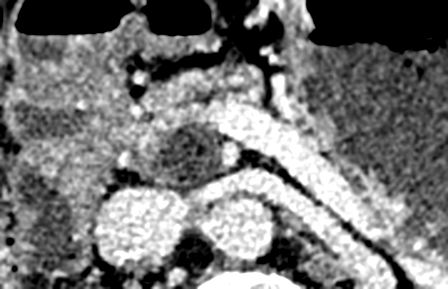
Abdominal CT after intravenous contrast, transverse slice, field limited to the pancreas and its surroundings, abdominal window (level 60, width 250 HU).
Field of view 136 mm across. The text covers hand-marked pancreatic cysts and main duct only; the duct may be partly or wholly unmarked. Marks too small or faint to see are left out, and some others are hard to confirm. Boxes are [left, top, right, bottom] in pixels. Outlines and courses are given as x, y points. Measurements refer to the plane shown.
This slice shows two cysts in the pancreas. From left to right on the picture: The first is about 23 x 18 mm. The second measures about 8 x 7 mm. The first measures about 10 HU, against about 100 HU in the tissue around it. The distance from the first to the main pancreatic duct is about 6 mm. The main pancreatic duct runs in this plane for about 20 mm, about 3 mm in diameter. First cyst: [152, 124, 221, 184]. Second cyst: [221, 46, 245, 69]. Course of the main duct: 182,103 216,92 243,89.